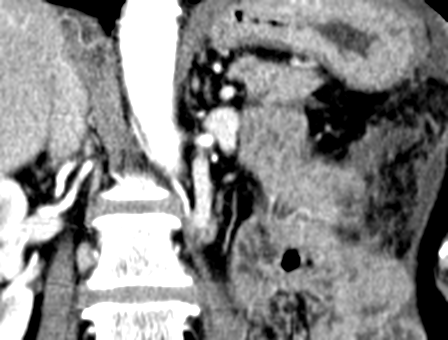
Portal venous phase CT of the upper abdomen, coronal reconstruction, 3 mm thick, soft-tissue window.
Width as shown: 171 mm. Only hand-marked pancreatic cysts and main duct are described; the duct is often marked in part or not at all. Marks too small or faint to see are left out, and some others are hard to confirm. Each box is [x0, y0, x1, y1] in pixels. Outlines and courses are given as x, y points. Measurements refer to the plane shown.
No pancreatic cyst is seen on this plane. The main duct crosses this plane, about 2 mm wide. Main duct at (274, 76).